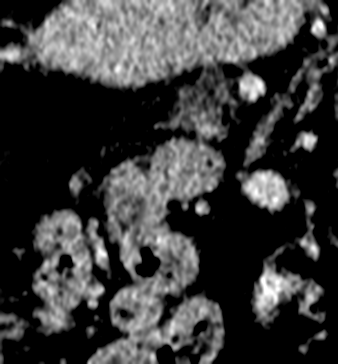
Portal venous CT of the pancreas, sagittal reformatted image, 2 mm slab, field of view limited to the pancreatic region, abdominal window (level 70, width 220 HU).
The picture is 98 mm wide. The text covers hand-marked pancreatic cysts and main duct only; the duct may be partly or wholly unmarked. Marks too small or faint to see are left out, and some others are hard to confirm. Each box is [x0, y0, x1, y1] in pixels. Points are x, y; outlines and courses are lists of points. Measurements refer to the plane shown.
FINDINGS: There is a pancreatic cyst, measuring about 15 by 10 mm on this plane. Its attenuation is about 10 HU. The edge of the cyst runs through 208,70 214,71 221,81 218,91 218,106 215,109 210,109 203,113 183,111 178,106 178,102 184,96 184,89 196,85.
Impression: 15 mm cyst in the pancreas.